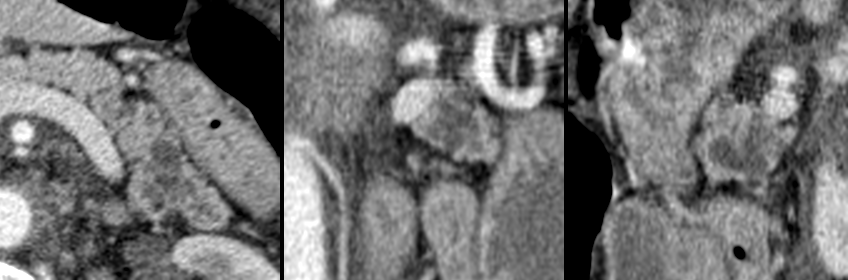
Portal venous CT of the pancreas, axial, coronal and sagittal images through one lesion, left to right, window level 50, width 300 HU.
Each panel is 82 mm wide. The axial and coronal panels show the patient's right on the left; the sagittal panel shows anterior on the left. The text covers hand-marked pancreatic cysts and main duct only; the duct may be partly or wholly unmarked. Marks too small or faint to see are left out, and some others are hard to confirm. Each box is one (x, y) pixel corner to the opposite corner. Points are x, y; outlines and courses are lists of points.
- Lesion: Pancreatic cystic lesion, seen in three planes. Here it spans about 22 mm from side to side, 23 mm from front to back and 18 mm from top to bottom. Its longest diameter on these planes runs obliquely and is about 29 mm.
- Measurements: Its attenuation is about 10 HU.
- Position: The edge of the cyst on the axial panel runs through 157,139 166,140 177,147 180,152 180,172 182,177 192,182 195,195 211,207 215,217 196,217 190,206 191,201 189,199 166,202 157,210 151,208 150,201 142,195 142,191 144,186 154,179 154,176 146,169 152,158 150,148. Cyst on the coronal panel at (426, 89) to (481, 151). Cyst on the sagittal panel at (709, 124) to (772, 172).
- Impression: Pancreatic cystic lesion, up to 29 mm.